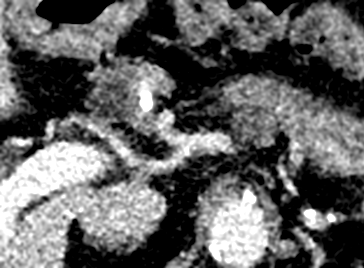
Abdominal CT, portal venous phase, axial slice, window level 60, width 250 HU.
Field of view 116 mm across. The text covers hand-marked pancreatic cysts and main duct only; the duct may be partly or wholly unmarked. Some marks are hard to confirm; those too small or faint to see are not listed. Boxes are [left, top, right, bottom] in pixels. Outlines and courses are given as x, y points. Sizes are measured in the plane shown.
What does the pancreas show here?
This slice shows a cystic lesion in the pancreas, about 15 by 12 mm. Its attenuation is about 15 HU. Position of the cyst: [89, 79, 129, 120].